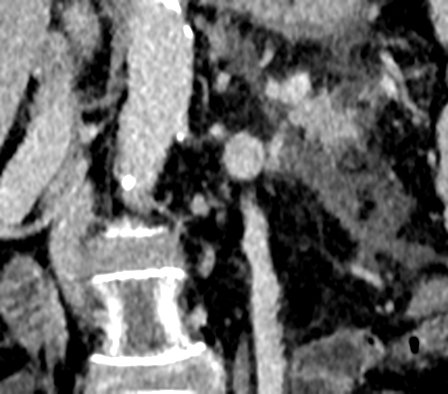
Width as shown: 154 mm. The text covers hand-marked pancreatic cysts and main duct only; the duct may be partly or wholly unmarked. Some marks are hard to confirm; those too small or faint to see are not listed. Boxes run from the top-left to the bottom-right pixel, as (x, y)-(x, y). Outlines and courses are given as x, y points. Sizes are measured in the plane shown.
CT of the pancreas, coronal reconstruction, averaged over 2 mm, field of view limited to the pancreatic region, window level 50, width 250 HU.
Description: This plane shows a cystic lesion in the pancreas, about 11 by 8 mm. Its attenuation is about 10 HU; the surrounding tissue measures about 45 HU. Outline of the cyst: (346, 87) (357, 88) (357, 92) (355, 94) (358, 103) (353, 107) (344, 109) (339, 106) (334, 107) (332, 105) (332, 100) (341, 90).
IMPRESSION: Cystic lesion in the pancreas.